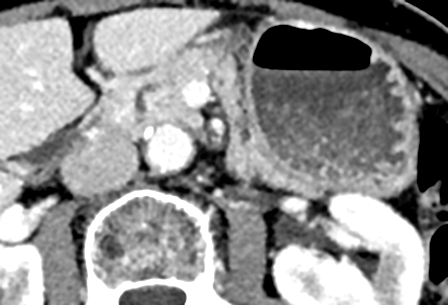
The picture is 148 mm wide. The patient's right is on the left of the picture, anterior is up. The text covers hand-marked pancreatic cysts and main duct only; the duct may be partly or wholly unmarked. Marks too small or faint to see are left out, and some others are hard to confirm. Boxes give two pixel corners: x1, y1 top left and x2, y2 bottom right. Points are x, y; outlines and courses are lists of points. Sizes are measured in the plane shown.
Abdominal CT, portal venous phase, transverse slice, 3 mm thick, field limited to the pancreas and its surroundings, window level 50, width 250 HU.
FINDINGS: No pancreatic cyst is seen on this slice. The main pancreatic duct is cut across, about 4 mm wide. Main duct: (140, 106).
Impression: Main pancreatic duct up to about 4 mm in this view.